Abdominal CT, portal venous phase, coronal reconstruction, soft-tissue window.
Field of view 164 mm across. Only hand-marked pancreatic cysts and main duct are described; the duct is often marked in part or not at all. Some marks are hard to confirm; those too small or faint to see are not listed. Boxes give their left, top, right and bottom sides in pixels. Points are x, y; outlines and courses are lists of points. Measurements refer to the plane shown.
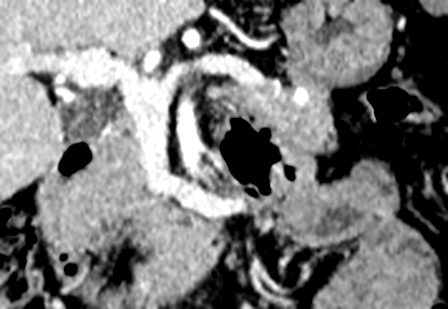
On this image: No pancreatic cyst is seen on this plane. The main pancreatic duct is cut across, about 3 mm wide. Position of the main duct: (127, 133).
IMPRESSION: Main pancreatic duct up to about 3 mm in this view.